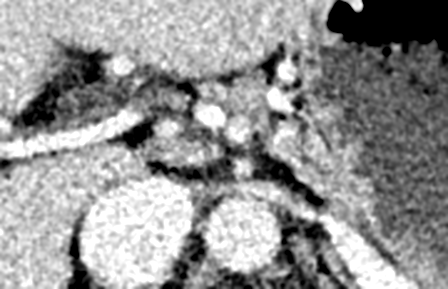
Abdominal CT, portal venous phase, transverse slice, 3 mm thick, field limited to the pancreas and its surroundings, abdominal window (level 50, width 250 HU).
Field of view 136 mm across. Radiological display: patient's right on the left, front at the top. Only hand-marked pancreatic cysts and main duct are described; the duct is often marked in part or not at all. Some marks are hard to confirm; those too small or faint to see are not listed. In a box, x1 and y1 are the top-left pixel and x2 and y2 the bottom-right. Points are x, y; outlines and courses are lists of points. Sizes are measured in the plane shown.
{"cysts": "This slice does not pass through a cyst.", "main duct": "The main duct can be followed for about 12 mm on this slice, about 3 mm in caliber.", "position": "Course of the main duct: 304,157 327,173.", "impression": "Main pancreatic duct up to about 3 mm in this view."}